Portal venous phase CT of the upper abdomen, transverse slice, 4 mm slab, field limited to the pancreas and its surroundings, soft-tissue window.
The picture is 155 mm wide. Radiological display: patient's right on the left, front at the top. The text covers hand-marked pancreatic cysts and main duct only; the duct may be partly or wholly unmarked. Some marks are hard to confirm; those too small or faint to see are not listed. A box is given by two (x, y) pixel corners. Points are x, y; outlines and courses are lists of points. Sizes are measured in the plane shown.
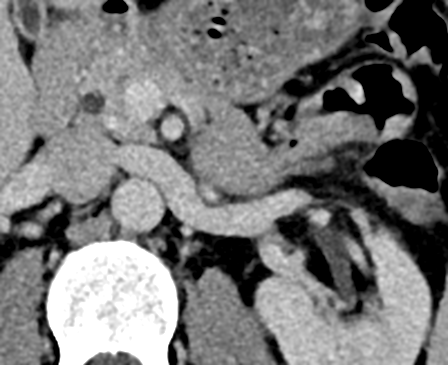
No pancreatic cyst is seen on this slice. The main duct crosses this plane, about 3 mm wide. Main duct at (122, 78).